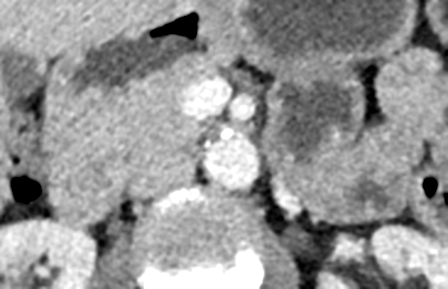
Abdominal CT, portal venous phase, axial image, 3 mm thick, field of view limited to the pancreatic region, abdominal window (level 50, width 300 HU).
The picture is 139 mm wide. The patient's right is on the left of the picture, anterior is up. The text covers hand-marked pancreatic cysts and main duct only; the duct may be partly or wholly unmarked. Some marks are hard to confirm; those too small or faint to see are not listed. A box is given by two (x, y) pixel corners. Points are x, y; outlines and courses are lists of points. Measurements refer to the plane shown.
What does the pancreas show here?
This slice does not pass through a cyst. The main duct crosses this plane, about 2 mm in diameter. Main duct: (128, 156).